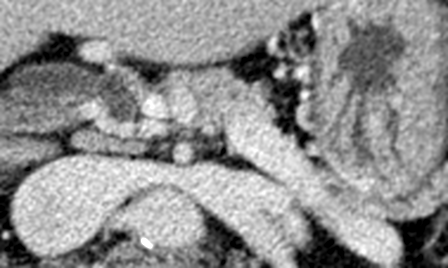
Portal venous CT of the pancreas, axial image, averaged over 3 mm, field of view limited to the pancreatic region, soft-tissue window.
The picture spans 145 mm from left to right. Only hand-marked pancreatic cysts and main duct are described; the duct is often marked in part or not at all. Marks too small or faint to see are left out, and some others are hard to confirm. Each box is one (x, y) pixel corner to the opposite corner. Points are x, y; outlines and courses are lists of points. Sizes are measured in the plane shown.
This slice does not pass through a cyst. The main duct is cut in two separate segments on this slice, about 2 mm in caliber. First duct segment at (233, 94). Second duct segment: (435, 197).